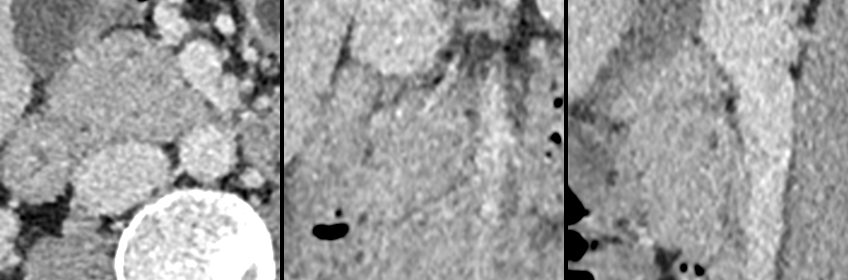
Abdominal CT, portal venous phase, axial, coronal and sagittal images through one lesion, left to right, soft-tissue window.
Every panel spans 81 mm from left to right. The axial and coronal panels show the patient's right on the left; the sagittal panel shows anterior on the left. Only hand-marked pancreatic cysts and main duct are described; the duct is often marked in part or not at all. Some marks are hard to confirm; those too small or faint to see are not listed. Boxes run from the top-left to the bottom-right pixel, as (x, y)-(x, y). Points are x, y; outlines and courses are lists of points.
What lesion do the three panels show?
Pancreatic cystic lesion, seen in three planes. On these planes it measures about 3 mm transverse, 3 mm anteroposterior and 6 mm craniocaudal. Cyst on the axial panel: (84, 128). Cyst on the coronal panel: (362, 145)-(373, 163). Cyst on the sagittal panel: (714, 144).